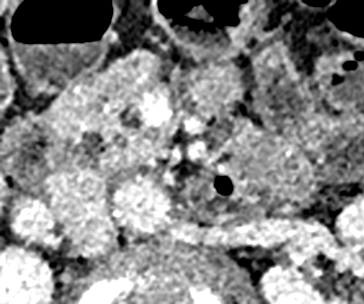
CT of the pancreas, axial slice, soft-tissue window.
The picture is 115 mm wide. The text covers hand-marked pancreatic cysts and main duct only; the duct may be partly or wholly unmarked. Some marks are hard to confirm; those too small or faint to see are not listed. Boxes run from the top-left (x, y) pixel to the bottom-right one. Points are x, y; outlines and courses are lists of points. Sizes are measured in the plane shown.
Description: This slice shows a cystic lesion in the pancreas, about 8 x 5 mm. Cyst: (119, 109) to (141, 128).
Conclusion: Pancreatic cystic lesion.